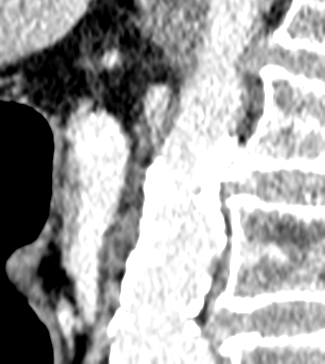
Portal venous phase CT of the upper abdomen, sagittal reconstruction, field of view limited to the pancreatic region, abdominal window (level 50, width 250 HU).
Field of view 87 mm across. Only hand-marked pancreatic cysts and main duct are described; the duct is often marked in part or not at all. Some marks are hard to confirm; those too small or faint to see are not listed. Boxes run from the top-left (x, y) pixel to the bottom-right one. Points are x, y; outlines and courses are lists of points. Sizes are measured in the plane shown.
Pancreatic cyst, about 4 mm in this plane. Cyst at (125, 243).